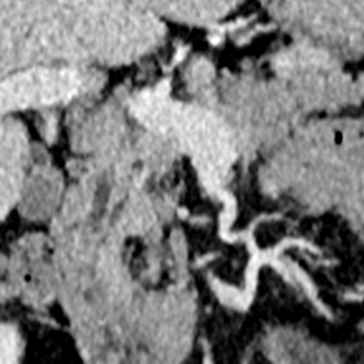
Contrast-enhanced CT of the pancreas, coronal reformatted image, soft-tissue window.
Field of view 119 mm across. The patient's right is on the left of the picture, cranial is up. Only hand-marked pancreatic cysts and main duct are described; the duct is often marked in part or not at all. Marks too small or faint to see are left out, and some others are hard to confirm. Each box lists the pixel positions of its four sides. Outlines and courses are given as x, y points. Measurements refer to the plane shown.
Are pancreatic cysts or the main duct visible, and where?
This plane shows two cysts in the pancreas. They are listed from left to right on the picture. The first measures about 5 mm. The second is about 5 mm. The main duct crosses this plane, about 3 mm in diameter. First cyst: left=67, top=221, right=79, bottom=232. Second cyst at (141, 347). Main duct: (136, 166).